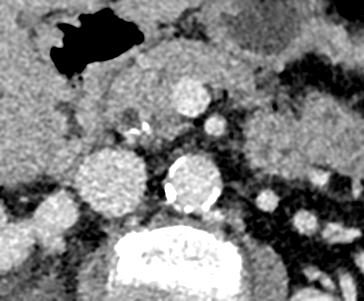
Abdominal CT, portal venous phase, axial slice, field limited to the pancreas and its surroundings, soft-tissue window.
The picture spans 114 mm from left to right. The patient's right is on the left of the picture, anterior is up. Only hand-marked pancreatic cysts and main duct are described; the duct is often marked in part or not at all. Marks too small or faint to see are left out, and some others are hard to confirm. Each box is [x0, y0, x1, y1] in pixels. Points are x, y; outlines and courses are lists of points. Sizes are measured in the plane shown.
Description: A cyst is seen in the pancreas; it measures about 5 mm here. The main pancreatic duct is cut across, about 2 mm in caliber. Position of the cyst: [147, 113, 163, 127]. Main duct: (163, 72).
IMPRESSION: Pancreatic cyst. Main duct up to about 2 mm wide where seen.